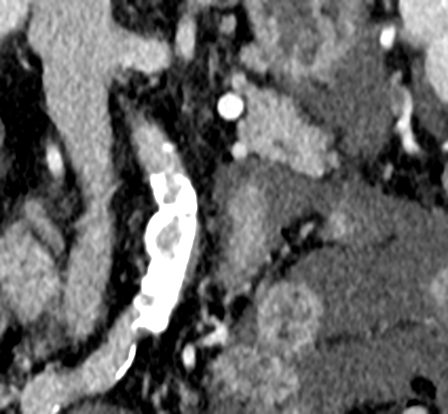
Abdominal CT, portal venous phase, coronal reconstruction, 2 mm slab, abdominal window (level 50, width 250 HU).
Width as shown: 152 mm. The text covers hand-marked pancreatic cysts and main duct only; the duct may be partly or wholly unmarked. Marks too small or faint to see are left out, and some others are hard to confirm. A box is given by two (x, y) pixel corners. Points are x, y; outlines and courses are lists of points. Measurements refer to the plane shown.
Findings: No pancreatic cyst is seen on this plane. The main pancreatic duct is cut across, about 3 mm wide. Main duct at (279, 143).
IMPRESSION: Main pancreatic duct up to about 3 mm in this view.